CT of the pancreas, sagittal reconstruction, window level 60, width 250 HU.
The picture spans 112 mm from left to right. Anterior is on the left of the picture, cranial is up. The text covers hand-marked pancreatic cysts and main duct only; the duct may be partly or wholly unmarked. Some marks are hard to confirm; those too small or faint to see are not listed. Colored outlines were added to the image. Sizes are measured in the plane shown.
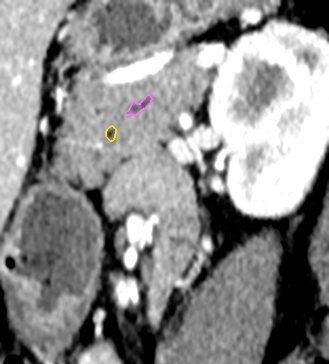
Description: The structure outlined in yellow is a cystic lesion of the pancreas. The pink outline marks the main pancreatic duct. This plane shows a cystic lesion in the pancreas, about 4 mm. The main pancreatic duct runs in this plane for about 10 mm, about 3 mm wide.
IMPRESSION: Pancreatic cystic lesion, up to 4 mm. Main pancreatic duct up to about 3 mm in this view.